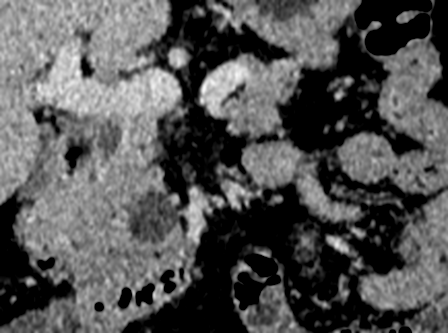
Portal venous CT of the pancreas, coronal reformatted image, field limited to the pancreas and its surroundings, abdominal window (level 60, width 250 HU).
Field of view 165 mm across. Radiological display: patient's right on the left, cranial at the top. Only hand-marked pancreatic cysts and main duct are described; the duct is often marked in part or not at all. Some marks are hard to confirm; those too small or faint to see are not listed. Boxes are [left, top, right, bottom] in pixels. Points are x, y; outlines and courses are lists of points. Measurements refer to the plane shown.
- Cysts: A cyst is seen in the pancreas; it measures about 21 by 19 mm here.
- Measurements: It measures about 5 HU.
- Main duct: The main duct crosses this plane, about 3 mm in caliber.
- Position: Outline of the cyst: 150,190 154,190 164,194 180,211 173,229 162,241 156,243 142,243 131,236 128,231 128,214 125,207 131,205 137,198. Position of the main duct: (141, 146).
- Impression: Cyst in the pancreas. Main duct up to about 3 mm wide where seen.